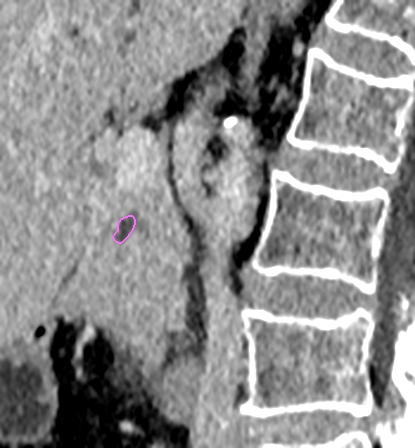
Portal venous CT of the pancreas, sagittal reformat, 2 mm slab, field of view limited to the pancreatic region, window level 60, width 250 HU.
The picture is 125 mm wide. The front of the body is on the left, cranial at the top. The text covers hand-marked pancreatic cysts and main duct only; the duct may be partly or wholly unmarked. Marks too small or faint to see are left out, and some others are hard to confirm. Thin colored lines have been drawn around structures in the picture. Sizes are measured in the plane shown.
{"outlines": "The structure outlined in pink is the main pancreatic duct.", "cysts": "No pancreatic cyst is seen on this plane.", "main duct": "The main pancreatic duct is cut across, about 4 mm in caliber.", "impression": "Main pancreatic duct up to about 4 mm in this view."}